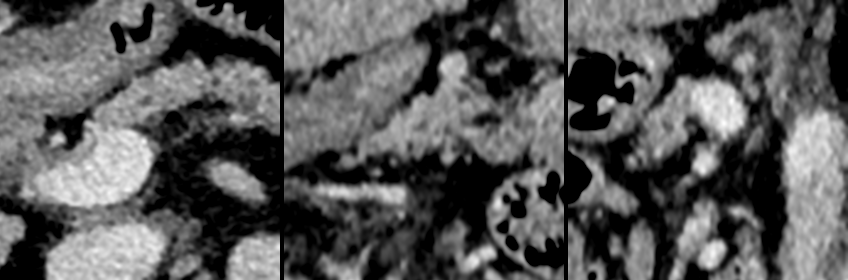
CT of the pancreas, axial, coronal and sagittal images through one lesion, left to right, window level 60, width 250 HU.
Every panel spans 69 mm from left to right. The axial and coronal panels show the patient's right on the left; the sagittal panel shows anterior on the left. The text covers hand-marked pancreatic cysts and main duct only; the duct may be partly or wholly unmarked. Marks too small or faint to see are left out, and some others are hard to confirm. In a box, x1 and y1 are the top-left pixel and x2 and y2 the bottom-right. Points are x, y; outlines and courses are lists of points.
Description: The three planes cross in a pancreatic cystic lesion. Dimensions on these planes: 3 (transverse) x 3 (AP) x 4 (craniocaudal) mm. Cyst on the axial panel: (147, 99). Position of the cyst on the coronal panel: (422, 125). Position of the cyst on the sagittal panel: (667, 125).
Summary: Pancreatic cystic lesion, up to 4 mm.